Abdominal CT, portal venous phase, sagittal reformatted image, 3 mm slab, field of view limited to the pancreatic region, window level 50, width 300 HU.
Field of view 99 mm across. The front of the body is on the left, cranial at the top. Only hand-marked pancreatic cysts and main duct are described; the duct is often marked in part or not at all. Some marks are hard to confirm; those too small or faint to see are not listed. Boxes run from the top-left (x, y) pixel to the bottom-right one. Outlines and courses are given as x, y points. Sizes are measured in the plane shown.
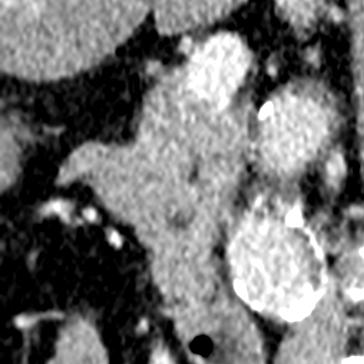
{"cysts": "There is a pancreatic cystic lesion, measuring about 8 by 6 mm on this plane.", "main duct": "The main duct crosses this plane, about 4 mm in diameter.", "position": "Position of the cyst: (166, 211) to (193, 233). Position of the main duct: (194, 173).", "impression": "Pancreatic cystic lesion. Main duct up to about 4 mm wide where seen."}